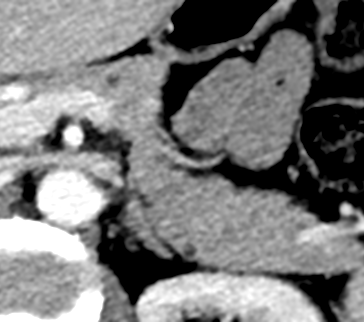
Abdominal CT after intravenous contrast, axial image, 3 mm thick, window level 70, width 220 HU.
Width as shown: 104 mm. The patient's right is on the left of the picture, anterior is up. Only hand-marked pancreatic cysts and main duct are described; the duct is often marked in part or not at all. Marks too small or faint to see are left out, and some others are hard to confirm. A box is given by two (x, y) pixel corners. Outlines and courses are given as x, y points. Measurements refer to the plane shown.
This slice shows a cystic lesion in the pancreas, about 3 mm. The main pancreatic duct is cut across, about 3 mm wide. Cyst at (190, 250). Main duct: (112, 80).